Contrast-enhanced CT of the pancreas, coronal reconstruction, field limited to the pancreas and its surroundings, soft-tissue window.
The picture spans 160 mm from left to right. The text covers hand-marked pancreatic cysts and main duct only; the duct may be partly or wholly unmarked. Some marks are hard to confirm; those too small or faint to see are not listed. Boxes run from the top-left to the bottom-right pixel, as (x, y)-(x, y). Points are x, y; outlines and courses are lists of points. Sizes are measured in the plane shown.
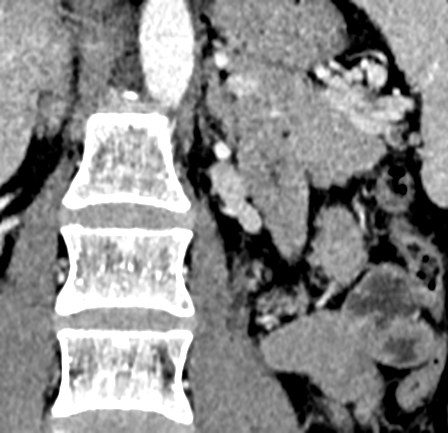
Description: There is a pancreatic cyst, measuring about 6 by 3 mm on this plane. Cyst: (270, 171)-(279, 186).
Conclusion: Pancreatic cyst.